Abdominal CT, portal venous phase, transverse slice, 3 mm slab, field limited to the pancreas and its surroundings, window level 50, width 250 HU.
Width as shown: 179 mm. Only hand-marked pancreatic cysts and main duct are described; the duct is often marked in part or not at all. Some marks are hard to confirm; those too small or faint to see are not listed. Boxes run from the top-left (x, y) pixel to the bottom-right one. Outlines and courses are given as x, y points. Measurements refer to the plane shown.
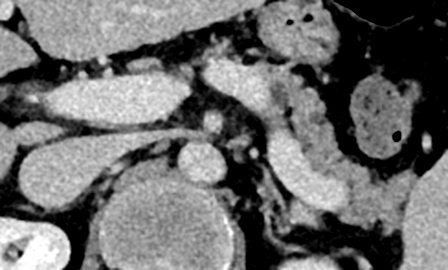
On this image: This slice shows a cyst in the pancreas, about 10 by 7 mm. Cyst: (270, 83) to (288, 105).
Summary: Pancreatic cyst.